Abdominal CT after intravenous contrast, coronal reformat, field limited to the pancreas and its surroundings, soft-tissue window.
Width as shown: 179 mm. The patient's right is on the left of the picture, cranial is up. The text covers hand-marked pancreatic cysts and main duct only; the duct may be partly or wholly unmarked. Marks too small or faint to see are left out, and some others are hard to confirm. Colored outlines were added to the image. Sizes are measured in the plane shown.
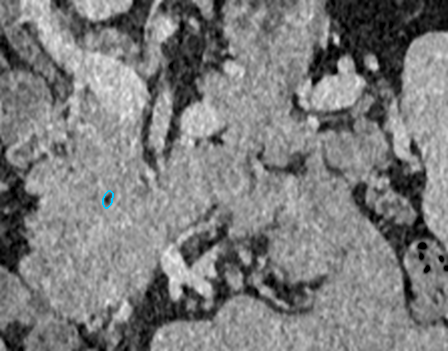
Findings: The blue outline marks a pancreatic cyst. A cyst is seen in the pancreas; it measures about 6 by 3 mm here.
Conclusion: Pancreatic cyst, up to 6 mm.